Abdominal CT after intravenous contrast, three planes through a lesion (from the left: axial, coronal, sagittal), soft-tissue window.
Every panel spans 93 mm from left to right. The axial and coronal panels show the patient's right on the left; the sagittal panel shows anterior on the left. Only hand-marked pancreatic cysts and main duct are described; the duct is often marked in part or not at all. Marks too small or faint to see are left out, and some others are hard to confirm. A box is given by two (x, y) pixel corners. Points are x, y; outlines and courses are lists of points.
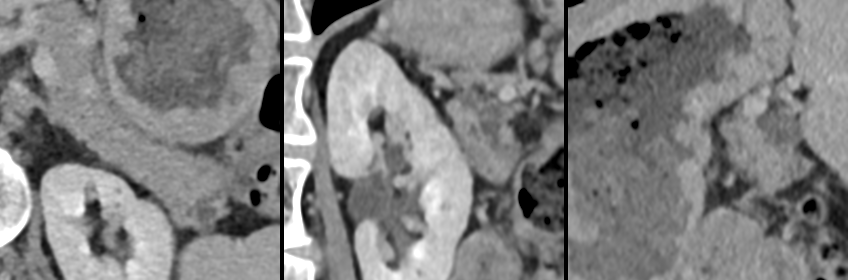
{"lesion": "Pancreatic cyst, seen in three planes. Here it spans about 14 mm from side to side, 10 mm from front to back and 14 mm from top to bottom. Measured obliquely, it reaches about 17 mm.", "measurements": "It measures about 5 HU.", "position": "Position of the cyst on the axial panel: (185, 197)-(215, 224). The edge of the cyst on the coronal panel runs through (488, 116) (491, 116) (499, 124) (499, 142) (503, 146) (510, 146) (510, 156) (503, 152) (497, 154) (491, 148) (489, 141) (485, 136) (480, 135) (476, 137) (471, 133) (470, 127) (476, 127). Outline of the cyst on the sagittal panel: (771, 117) (777, 123) (785, 126) (793, 138) (783, 153) (763, 133) (763, 130).", "impression": "Pancreatic cyst, up to 17 mm."}